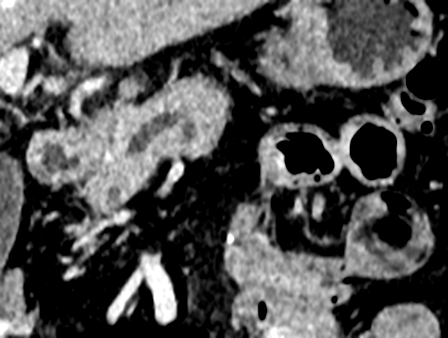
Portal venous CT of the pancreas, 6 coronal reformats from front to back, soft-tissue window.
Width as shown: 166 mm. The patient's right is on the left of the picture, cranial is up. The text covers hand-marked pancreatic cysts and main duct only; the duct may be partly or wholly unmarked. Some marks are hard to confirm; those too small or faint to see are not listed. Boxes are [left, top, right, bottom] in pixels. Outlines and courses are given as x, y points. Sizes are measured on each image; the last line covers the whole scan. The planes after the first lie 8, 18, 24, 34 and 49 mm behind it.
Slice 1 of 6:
This plane shows a cyst in the pancreas, about 7 x 4 mm. The main duct can be followed for about 15 mm on this plane, about 5 mm wide. Position of the cyst: [182, 121, 193, 140]. Course of the main duct: 152,133 177,115.
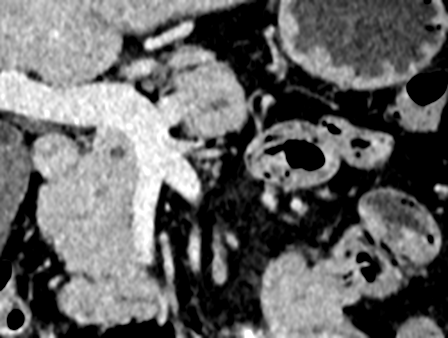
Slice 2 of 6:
No pancreatic cyst is seen on this plane. The main duct is cut in two separate segments on this plane, about 4 mm wide. First duct segment at (117, 152). Second duct segment at (216, 105).
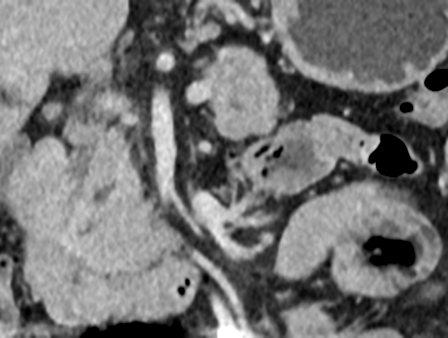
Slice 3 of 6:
Pancreatic cyst, about 8 x 5 mm in this plane. The main duct crosses this plane, about 3 mm in caliber. Cyst: [93, 186, 111, 203]. Main duct: (236, 105).
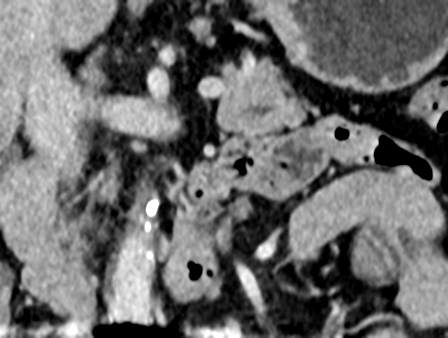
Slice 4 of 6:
No pancreatic cyst is seen on this plane. The main duct crosses this plane, about 3 mm wide. Main duct at (257, 110).
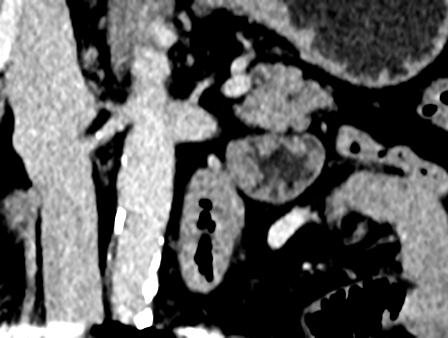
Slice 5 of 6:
This plane does not pass through a cyst. The main pancreatic duct is cut across, about 3 mm in diameter. Position of the main duct: (290, 98).
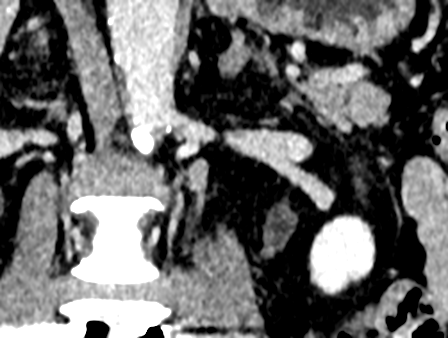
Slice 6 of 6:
This plane shows a cyst in the pancreas, about 4 mm. Cyst: (347, 98).
Conclusion: Three cystic lesions of the pancreas, the largest 10 mm. Main pancreatic duct up to about 5 mm.